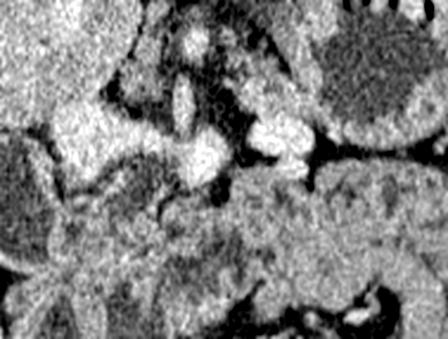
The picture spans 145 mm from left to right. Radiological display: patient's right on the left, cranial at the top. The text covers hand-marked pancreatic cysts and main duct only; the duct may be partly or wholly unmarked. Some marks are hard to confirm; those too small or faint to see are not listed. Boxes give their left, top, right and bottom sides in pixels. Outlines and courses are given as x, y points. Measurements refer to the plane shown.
Contrast-enhanced CT of the pancreas, coronal reformat, abdominal window (level 50, width 250 HU).
Pancreatic cyst, about 24 x 11 mm in this plane. Its attenuation is about 5 HU. The main duct crosses this plane, about 3 mm wide. Outline of the cyst: (144, 166) (163, 170) (165, 173) (159, 179) (159, 187) (147, 209) (129, 220) (108, 220) (106, 217) (109, 208) (109, 205) (106, 202) (107, 198) (117, 193) (127, 183) (128, 178) (134, 170). Main duct at (270, 87).